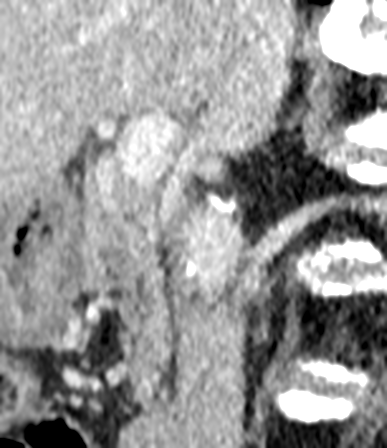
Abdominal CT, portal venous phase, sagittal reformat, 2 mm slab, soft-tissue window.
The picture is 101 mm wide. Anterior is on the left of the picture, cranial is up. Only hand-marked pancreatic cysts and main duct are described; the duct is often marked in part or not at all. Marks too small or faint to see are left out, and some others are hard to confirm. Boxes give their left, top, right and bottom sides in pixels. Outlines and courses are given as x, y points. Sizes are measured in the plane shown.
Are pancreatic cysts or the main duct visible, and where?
This plane does not pass through a cyst. The main duct is cut in two separate segments on this plane, about 3 mm wide. Position of the first duct segment: (130, 216). Position of the second duct segment: (142, 229).